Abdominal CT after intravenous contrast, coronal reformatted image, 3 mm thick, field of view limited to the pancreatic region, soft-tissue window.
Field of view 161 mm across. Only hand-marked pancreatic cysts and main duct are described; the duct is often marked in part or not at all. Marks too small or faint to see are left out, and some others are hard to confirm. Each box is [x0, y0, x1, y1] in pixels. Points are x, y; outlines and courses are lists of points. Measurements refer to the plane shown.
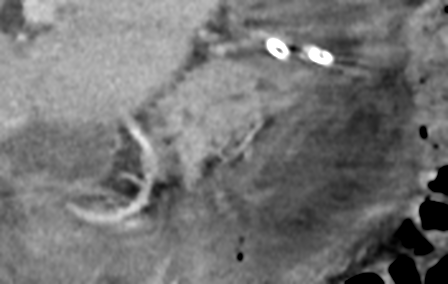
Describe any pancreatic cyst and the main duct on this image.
The main duct is cut in two separate segments on this plane, 2 to 4 mm in diameter. First duct segment at (167, 140). Second duct segment: (232, 98).